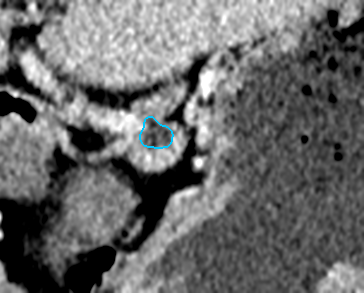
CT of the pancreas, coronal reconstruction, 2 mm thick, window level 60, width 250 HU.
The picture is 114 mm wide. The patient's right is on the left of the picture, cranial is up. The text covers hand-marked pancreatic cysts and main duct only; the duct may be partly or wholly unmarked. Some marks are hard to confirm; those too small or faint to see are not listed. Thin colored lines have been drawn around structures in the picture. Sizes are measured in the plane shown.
- Outlines: The structure outlined in blue is a cystic lesion of the pancreas.
- Cysts: Pancreatic cyst, about 11 x 9 mm in this plane.
- Measurements: It measures about 15 HU, against about 105 HU in the tissue around it.
- Impression: Cyst in the pancreas.